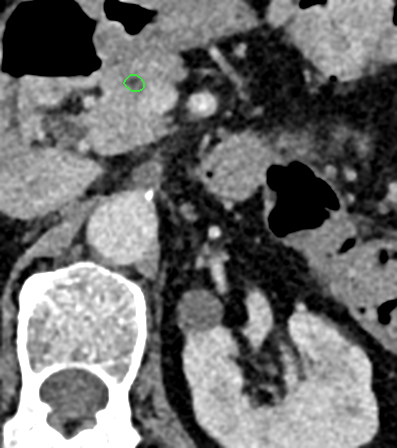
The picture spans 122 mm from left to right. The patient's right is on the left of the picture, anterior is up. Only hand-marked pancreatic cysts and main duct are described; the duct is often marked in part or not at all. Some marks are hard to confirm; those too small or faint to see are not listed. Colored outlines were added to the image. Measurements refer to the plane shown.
Abdominal CT, portal venous phase, axial slice, field of view limited to the pancreatic region, abdominal window (level 50, width 300 HU).
On this image: The structure outlined in green is the main pancreatic duct. This slice does not pass through a cyst. The main duct crosses this plane, about 4 mm in diameter.
IMPRESSION: Main duct up to about 4 mm wide where seen.